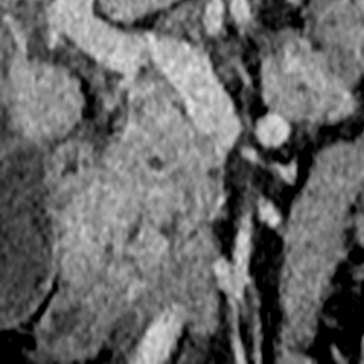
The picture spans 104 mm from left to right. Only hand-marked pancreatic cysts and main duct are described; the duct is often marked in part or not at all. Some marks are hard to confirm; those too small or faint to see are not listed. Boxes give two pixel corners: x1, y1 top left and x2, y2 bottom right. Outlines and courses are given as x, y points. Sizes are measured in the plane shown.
Abdominal CT, portal venous phase, coronal reformatted image, window level 70, width 220 HU.
This plane shows a cyst in the pancreas, about 8 by 6 mm. The main pancreatic duct meets this plane in three places, about 3 mm in caliber. Cyst: x1=157 y1=212 x2=180 y2=239. Course of the first duct segment: 131,236 139,218. Second duct segment at (154, 162). Third duct segment: (300, 86).